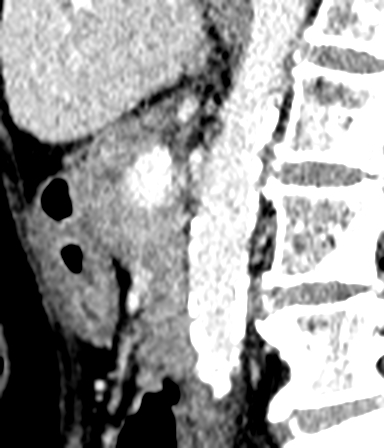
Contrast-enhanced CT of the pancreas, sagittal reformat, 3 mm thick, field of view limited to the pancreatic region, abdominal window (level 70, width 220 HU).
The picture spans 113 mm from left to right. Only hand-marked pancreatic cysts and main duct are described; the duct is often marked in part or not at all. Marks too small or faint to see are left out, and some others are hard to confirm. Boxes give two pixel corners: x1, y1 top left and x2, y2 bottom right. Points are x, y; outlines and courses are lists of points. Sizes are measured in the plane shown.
{"cysts": "This plane does not pass through a cyst.", "main duct": "The main pancreatic duct is cut across, about 3 mm in caliber.", "position": "Main duct: (111, 175).", "impression": "Main duct up to about 3 mm wide where seen."}